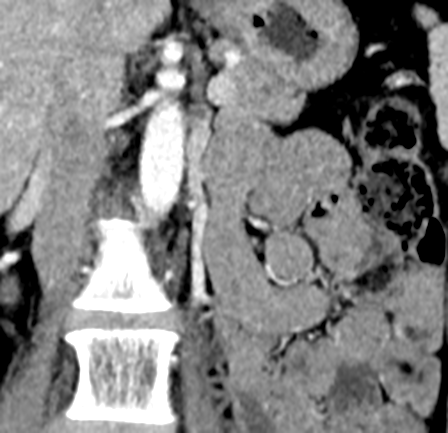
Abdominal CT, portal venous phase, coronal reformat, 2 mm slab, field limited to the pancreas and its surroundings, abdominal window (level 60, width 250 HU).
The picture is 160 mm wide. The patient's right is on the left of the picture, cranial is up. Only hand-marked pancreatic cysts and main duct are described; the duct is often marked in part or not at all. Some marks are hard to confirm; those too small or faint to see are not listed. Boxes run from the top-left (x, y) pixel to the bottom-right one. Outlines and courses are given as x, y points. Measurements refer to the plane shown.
- Main duct: The main pancreatic duct is cut across, about 3 mm in caliber.
- Position: Main duct at (266, 91).
- Impression: Main pancreatic duct up to about 3 mm in this view.